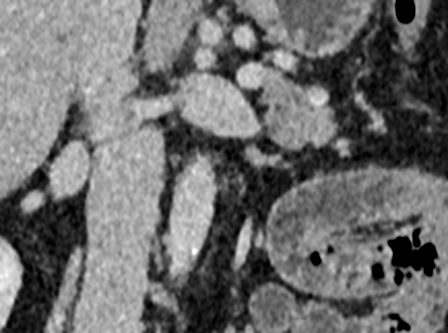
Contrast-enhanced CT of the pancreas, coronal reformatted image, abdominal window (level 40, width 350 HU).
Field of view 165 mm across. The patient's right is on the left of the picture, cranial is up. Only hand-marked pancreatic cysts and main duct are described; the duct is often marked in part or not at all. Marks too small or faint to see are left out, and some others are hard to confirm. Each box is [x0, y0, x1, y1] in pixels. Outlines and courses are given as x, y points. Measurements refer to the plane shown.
{"cysts": "A cystic lesion is seen in the pancreas; it measures about 4 mm here.", "position": "Cyst: (277, 107).", "impression": "4 mm cystic lesion in the pancreas."}